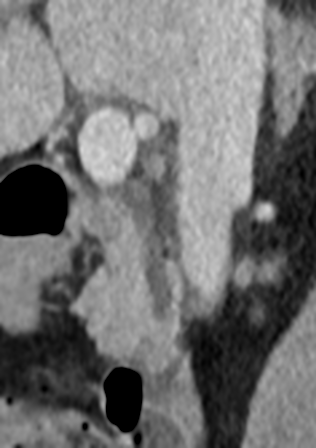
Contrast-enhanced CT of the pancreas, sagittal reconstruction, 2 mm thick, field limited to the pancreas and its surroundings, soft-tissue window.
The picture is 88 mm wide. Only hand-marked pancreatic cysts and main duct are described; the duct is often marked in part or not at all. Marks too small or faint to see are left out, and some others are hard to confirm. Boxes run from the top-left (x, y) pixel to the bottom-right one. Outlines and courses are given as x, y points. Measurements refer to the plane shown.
This plane does not pass through a cyst. The main pancreatic duct is cut across, about 3 mm wide. Position of the main duct: (145, 339).